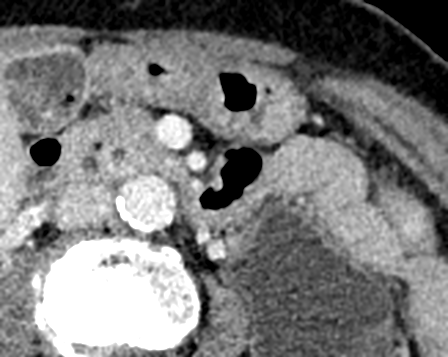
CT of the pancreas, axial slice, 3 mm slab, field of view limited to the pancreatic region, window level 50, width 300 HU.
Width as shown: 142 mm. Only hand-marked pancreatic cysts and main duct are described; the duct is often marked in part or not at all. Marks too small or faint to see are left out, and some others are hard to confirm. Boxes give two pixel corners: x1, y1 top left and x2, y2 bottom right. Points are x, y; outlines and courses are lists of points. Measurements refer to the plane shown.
FINDINGS: No pancreatic cyst is seen on this slice. The main pancreatic duct is cut across, about 3 mm in diameter. Main duct: (119, 153).
Conclusion: Main pancreatic duct up to about 3 mm in this view.